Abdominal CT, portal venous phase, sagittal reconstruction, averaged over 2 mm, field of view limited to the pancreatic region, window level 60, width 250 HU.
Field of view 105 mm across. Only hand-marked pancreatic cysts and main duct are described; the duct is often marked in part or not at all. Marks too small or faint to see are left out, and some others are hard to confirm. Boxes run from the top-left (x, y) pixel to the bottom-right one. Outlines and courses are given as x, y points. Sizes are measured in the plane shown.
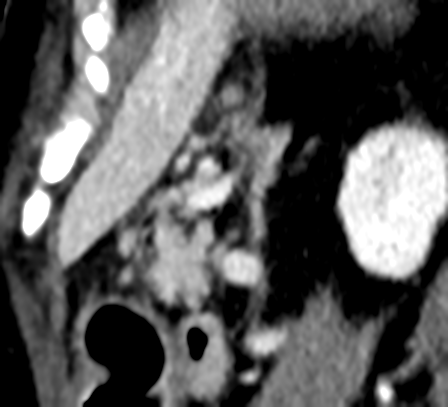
Description: This plane does not pass through a cyst. The main duct crosses this plane, about 3 mm wide. Position of the main duct: (148, 259).
Conclusion: Main pancreatic duct up to about 3 mm in this view.